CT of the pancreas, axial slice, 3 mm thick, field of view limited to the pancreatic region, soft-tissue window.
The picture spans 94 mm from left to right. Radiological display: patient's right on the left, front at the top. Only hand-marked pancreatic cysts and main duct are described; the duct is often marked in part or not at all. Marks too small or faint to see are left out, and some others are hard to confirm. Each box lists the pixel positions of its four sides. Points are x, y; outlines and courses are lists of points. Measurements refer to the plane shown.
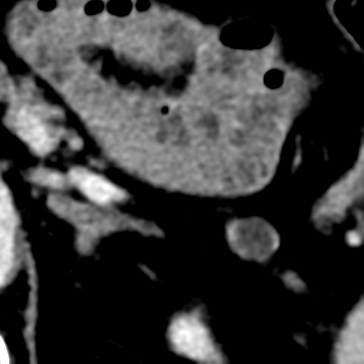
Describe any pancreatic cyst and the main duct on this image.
A cyst is seen in the pancreas; it measures about 12 by 10 mm here. Its attenuation is about 5 HU. The edge of the cyst runs through (250, 217) (259, 217) (264, 220) (270, 231) (272, 243) (270, 253) (255, 260) (243, 256) (238, 251) (236, 244) (236, 229) (239, 222).